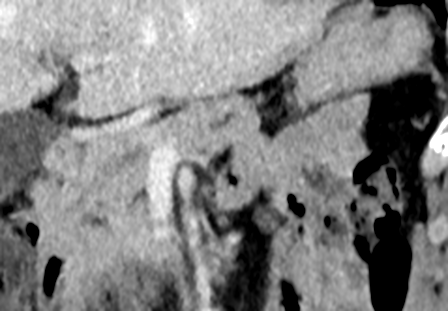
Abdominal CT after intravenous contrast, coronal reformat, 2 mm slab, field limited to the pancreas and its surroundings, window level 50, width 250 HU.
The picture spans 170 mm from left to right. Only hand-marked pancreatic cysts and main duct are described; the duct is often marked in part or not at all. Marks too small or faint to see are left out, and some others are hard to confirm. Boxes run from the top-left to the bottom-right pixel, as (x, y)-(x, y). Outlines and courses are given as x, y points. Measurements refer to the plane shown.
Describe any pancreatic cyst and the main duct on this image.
Pancreatic cystic lesion, about 10 x 6 mm in this plane. The main pancreatic duct meets this plane in two places, about 4 mm wide. The edge of the cyst runs through (86, 214) (94, 214) (100, 217) (104, 217) (106, 219) (106, 227) (100, 226) (92, 228) (84, 225) (81, 222) (81, 219). First duct segment at (128, 158). Course of the second duct segment: (212, 125) (230, 115).